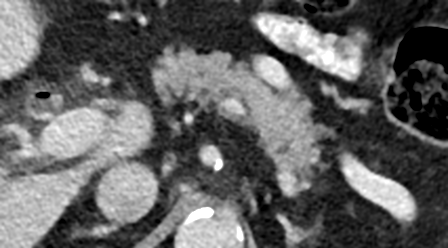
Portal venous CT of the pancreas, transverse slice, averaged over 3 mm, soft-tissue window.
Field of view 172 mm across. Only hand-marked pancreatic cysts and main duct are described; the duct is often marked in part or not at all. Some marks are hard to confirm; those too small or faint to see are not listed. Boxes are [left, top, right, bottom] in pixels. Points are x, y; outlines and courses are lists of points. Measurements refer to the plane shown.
No pancreatic cyst is seen on this slice. The main duct crosses this plane, about 2 mm in diameter. Position of the main duct: (203, 72).